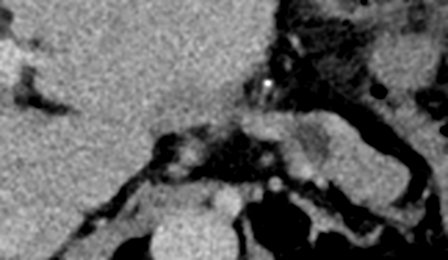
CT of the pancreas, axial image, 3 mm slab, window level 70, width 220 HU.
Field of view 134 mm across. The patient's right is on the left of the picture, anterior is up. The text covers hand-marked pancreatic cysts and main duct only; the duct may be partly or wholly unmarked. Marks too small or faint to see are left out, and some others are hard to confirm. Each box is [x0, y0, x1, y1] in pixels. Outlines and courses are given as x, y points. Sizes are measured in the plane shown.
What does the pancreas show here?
This slice shows a cystic lesion in the pancreas, about 15 by 9 mm. Its attenuation is about 25 HU. Cyst at [288, 125, 328, 161].